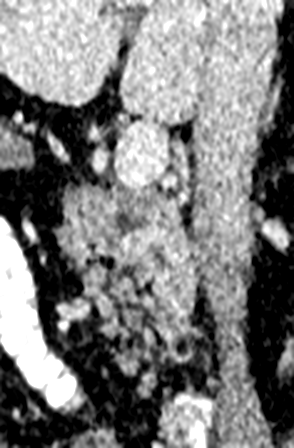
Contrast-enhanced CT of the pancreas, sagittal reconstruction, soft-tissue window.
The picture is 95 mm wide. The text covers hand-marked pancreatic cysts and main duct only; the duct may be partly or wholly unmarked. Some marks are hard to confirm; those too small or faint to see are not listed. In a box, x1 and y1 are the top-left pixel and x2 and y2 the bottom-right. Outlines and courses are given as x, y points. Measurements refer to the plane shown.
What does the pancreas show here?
There is a pancreatic cyst, measuring about 8 by 6 mm on this plane. The main pancreatic duct is cut across, about 3 mm in caliber. Outline of the cyst: 122,212 124,212 128,218 135,223 134,228 123,237 120,236 117,222 117,216. Position of the main duct: (158, 255).